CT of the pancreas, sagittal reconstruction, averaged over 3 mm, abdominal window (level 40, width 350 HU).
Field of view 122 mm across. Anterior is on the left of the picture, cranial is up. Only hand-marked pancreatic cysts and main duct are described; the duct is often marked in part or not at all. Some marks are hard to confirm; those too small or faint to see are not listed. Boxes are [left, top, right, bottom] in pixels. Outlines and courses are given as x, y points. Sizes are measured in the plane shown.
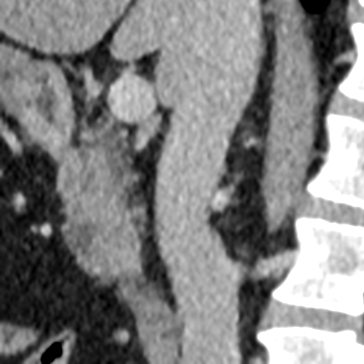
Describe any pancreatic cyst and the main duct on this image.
Pancreatic cyst, about 12 x 9 mm in this plane. Its attenuation is about 10 HU. Cyst: [65, 221, 92, 252].